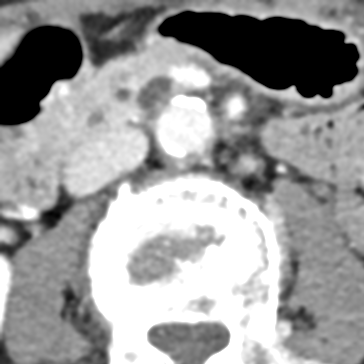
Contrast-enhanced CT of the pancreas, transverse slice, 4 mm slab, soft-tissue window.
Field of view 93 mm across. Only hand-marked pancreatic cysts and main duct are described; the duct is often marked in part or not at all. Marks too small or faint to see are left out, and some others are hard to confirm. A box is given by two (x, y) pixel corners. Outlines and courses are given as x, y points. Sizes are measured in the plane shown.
Description: This slice shows a cystic lesion in the pancreas, about 10 x 5 mm. The main pancreatic duct is cut across, about 3 mm in caliber. Cyst at (138, 77)-(170, 107). Position of the main duct: (122, 94).
Summary: Cystic lesion in the pancreas. Main pancreatic duct up to about 3 mm in this view.